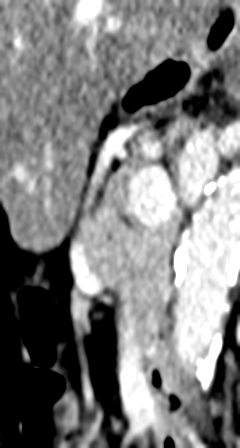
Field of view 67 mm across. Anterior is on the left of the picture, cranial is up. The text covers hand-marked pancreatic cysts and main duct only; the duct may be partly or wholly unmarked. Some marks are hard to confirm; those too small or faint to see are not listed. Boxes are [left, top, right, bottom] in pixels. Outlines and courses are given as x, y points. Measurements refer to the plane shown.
Abdominal CT after intravenous contrast, sagittal reconstruction, 2 mm slab, field of view limited to the pancreatic region, abdominal window (level 70, width 220 HU).
Findings: No pancreatic cyst is seen on this plane. The main pancreatic duct is cut across, about 2 mm in caliber. Main duct at (126, 220).
Impression: Main duct up to about 2 mm wide where seen.